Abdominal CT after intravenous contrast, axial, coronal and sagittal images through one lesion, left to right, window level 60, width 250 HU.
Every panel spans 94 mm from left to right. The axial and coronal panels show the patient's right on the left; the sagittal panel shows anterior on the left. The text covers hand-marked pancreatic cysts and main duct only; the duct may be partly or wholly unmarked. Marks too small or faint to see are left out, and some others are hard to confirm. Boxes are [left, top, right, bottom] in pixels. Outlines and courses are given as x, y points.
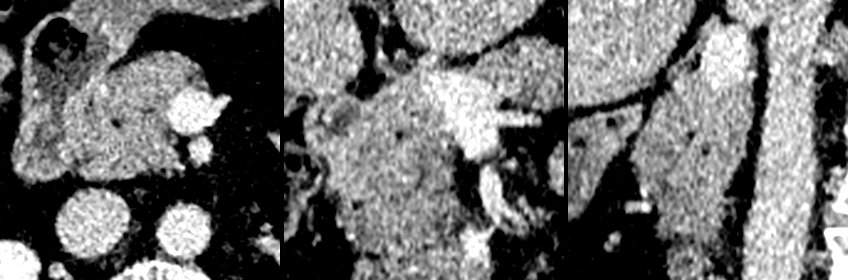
{"lesion": "Pancreatic cyst, seen in three planes. Dimensions on these planes: 3 (transverse) x 3 (AP) x 3 (craniocaudal) mm. Two further cysts are also in view.", "position": "Cyst on the axial panel at (115, 123). Cyst on the coronal panel at (399, 134). Cyst on the sagittal panel at (691, 134).", "impression": "Pancreatic cyst, up to 3 mm."}